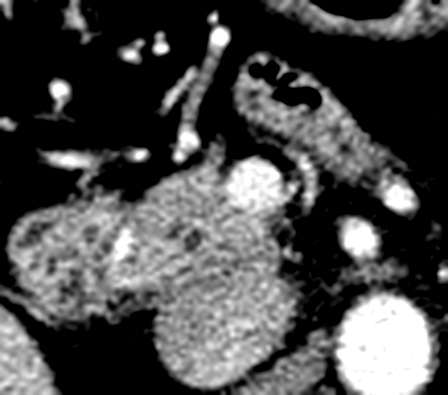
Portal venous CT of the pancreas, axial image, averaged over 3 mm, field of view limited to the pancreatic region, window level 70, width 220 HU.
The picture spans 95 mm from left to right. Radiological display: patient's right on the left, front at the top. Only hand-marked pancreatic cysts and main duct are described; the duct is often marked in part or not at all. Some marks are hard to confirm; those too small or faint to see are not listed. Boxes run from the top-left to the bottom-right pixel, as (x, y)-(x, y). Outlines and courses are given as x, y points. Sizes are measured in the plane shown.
Findings: Pancreatic cyst, about 8 by 5 mm in this plane. Cyst: (169, 223)-(205, 250).
Impression: Pancreatic cyst, up to 8 mm.